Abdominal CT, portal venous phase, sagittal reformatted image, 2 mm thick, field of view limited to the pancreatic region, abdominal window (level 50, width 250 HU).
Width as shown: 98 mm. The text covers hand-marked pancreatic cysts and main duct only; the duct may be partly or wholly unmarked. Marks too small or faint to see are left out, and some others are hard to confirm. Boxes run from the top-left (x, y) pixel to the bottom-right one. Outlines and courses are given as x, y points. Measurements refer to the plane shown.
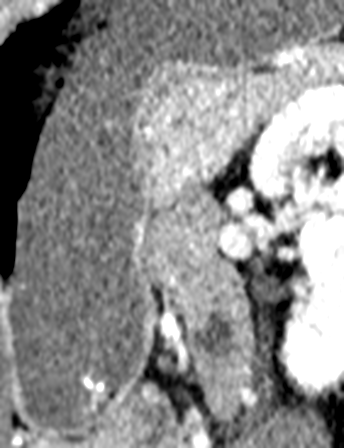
Description: No pancreatic cyst is seen on this plane. The main duct crosses this plane, about 3 mm wide. Main duct at (181, 121).
Summary: Main pancreatic duct up to about 3 mm in this view.